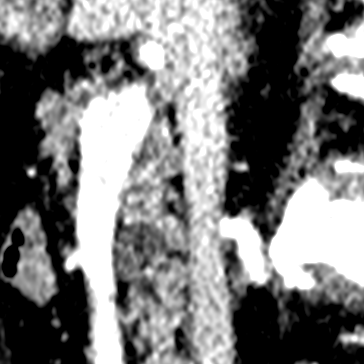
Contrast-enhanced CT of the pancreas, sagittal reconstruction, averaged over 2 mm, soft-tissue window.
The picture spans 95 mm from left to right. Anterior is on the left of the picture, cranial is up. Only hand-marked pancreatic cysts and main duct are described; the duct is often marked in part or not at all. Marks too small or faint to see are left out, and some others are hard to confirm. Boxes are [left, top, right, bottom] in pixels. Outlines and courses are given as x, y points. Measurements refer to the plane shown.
Two pancreatic cysts are seen on this plane. They are listed from left to right, the upper first where one lies above another. The first measures about 9 by 4 mm. The second is about 10 x 8 mm. The attenuation of the second is about 15 HU; the surrounding tissue measures about 70 HU. Position of the first cyst: [134, 136, 158, 166]. Second cyst: [125, 224, 163, 254].